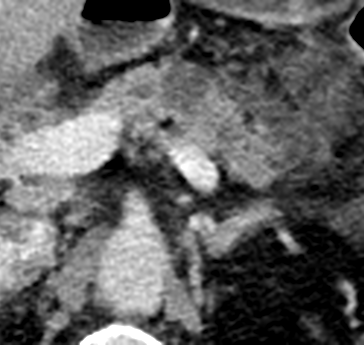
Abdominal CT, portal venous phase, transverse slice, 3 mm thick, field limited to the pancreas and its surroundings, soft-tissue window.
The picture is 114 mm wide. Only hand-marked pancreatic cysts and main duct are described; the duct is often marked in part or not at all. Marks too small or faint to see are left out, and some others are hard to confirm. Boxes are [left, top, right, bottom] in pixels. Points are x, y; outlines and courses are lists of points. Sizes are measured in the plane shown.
On this image: There is a pancreatic cyst, measuring about 1.8 x 1.6 cm on this slice. Its attenuation is about 20 HU. The main pancreatic duct meets this plane in two places, 4 to 6 mm in diameter. Outline of the cyst: 175,58 182,59 190,66 199,67 207,74 205,103 188,112 167,107 161,98 162,90 160,83 168,71 172,60. First duct segment at (144, 91). Second duct segment: (359, 208).
Conclusion: Pancreatic cyst. Main duct up to about 6 mm wide where seen.